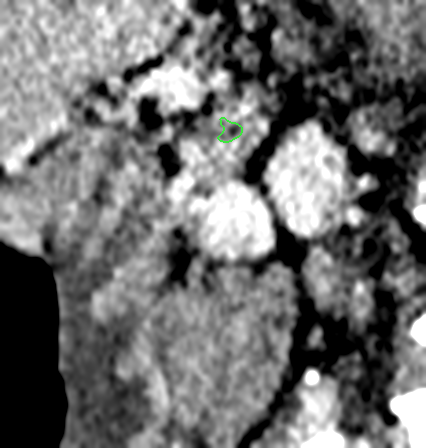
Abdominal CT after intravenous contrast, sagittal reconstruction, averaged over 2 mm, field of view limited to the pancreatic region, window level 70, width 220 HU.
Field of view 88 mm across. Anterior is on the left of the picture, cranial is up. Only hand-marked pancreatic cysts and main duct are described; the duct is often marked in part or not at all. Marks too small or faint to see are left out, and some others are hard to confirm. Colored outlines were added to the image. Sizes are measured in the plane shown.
The structure outlined in green is the main pancreatic duct. No pancreatic cyst is seen on this plane. The main duct crosses this plane, about 3 mm in caliber.